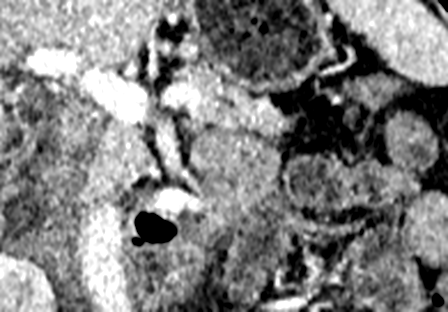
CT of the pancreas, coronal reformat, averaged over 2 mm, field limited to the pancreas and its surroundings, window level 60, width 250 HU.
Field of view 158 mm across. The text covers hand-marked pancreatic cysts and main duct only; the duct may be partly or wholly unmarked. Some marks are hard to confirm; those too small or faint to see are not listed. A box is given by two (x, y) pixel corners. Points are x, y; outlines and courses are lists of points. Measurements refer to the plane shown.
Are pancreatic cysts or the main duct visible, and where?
No pancreatic cyst is seen on this plane. The main pancreatic duct is cut across, about 3 mm wide. Position of the main duct: (224, 100).